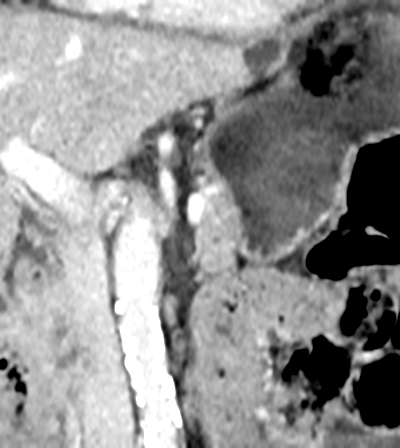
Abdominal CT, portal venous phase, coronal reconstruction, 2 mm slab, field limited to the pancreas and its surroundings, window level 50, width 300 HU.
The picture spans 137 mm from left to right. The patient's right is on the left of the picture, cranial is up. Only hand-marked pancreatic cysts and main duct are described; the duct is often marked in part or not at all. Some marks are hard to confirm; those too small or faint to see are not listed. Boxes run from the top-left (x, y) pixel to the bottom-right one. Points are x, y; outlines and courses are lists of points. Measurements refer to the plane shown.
FINDINGS: No pancreatic cyst is seen on this plane. The main pancreatic duct is cut across, about 3 mm in caliber. Position of the main duct: (65, 361).
Impression: Main duct up to about 3 mm wide where seen.